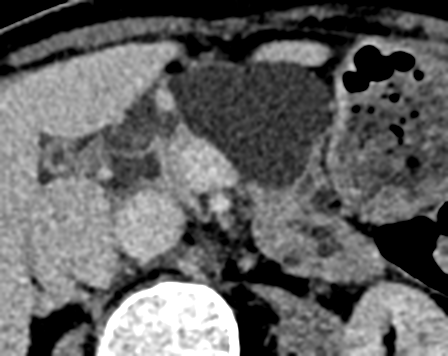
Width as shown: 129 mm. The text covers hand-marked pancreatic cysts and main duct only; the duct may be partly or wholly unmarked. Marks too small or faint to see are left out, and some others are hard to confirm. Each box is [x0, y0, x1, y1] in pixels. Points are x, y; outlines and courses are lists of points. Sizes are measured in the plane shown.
Abdominal CT after intravenous contrast, axial slice, abdominal window (level 70, width 220 HU).
- Cysts: There are four pancreatic cystic lesions in view. They are listed from left to right, the upper first where one lies above another. The first is about 69 by 39 mm. The second measures about 3 mm. The third measures about 7 by 6 mm. The fourth measures about 10 x 6 mm.
- Measurements: The first measures about 10 HU. The third measures about 5 HU. The third lies about 4 mm from the main duct. The attenuation of the fourth is about 20 HU. The fourth comes within 1 mm of the main duct here.
- Main duct: The main duct is cut in two separate segments on this slice, about 4 mm wide.
- Position: First cyst: [104, 62, 332, 189]. Second cyst: (291, 260). Third cyst at [314, 190, 337, 211]. Fourth cyst: [314, 229, 338, 257]. Course of the first duct segment: 294,223 323,227. Second duct segment at (341, 248).
- Impression: Four cystic lesions of the pancreas on this image. Main duct up to about 4 mm wide where seen.